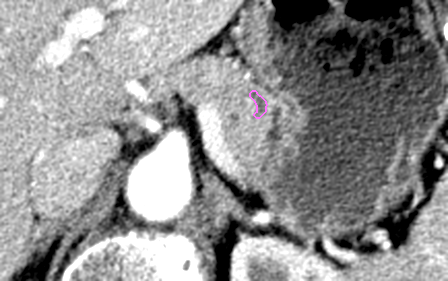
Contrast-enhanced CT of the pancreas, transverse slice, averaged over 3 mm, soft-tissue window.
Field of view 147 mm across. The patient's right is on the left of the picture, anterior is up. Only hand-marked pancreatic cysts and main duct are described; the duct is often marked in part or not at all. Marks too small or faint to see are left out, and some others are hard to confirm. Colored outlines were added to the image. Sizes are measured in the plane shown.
The pink outline marks the main pancreatic duct. No pancreatic cyst is seen on this slice. The main pancreatic duct is cut across, about 3 mm wide.